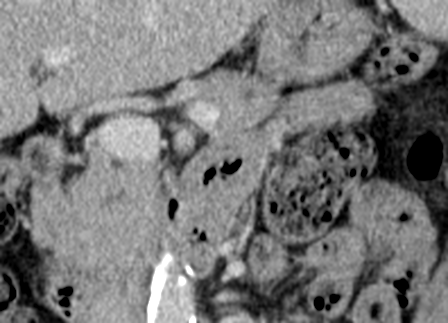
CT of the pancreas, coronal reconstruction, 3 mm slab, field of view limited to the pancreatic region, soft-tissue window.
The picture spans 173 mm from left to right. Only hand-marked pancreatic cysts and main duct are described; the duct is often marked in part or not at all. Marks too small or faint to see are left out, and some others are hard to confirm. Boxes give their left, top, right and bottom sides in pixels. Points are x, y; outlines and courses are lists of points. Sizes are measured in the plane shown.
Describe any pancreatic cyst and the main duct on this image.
No pancreatic cyst is seen on this plane. The main duct is cut in two separate segments on this plane, about 3 mm in caliber. First duct segment at (115, 163). Position of the second duct segment: (249, 94).